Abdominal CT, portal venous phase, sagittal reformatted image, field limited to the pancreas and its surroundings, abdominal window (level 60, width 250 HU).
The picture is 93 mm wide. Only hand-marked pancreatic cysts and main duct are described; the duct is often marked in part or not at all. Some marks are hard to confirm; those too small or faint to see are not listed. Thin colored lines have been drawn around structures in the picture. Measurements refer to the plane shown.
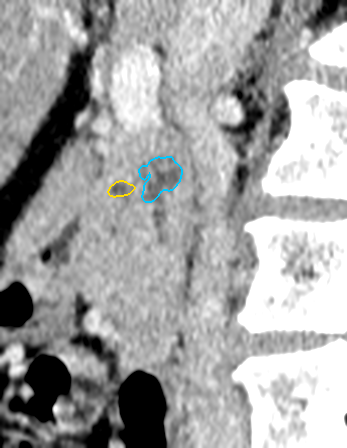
- Outlines: The blue outline marks a pancreatic cyst. The structure outlined in yellow is the main pancreatic duct.
- Cysts: Pancreatic cystic lesion, about 14 by 10 mm in this plane.
- Main duct: The main duct crosses this plane, about 5 mm in caliber.
- Impression: Cystic lesion in the pancreas. Main duct up to about 5 mm wide where seen.